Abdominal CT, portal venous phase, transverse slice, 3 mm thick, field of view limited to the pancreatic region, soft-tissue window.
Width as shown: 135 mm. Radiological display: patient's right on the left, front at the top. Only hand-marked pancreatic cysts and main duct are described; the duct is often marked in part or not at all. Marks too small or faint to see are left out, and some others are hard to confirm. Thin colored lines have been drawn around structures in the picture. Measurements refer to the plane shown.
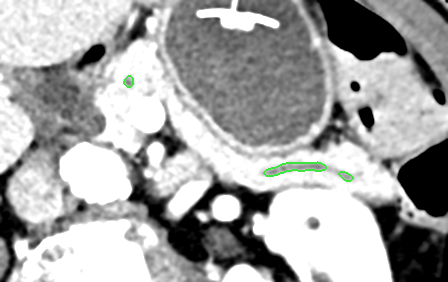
FINDINGS: The structure outlined in green is the main pancreatic duct. This slice does not pass through a cyst. The main pancreatic duct meets this plane in three places, about 3 mm in caliber.
Impression: Main pancreatic duct up to about 3 mm in this view.